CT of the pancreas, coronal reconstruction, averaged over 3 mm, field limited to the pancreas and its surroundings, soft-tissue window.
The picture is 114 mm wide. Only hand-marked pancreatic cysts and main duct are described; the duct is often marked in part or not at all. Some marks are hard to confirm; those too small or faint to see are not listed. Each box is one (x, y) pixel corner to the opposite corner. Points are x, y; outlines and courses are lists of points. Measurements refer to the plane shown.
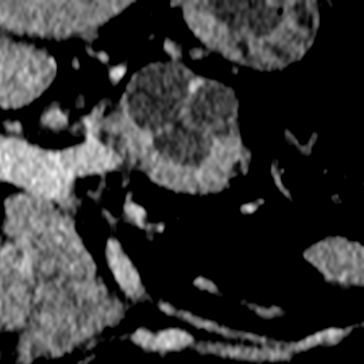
There is a pancreatic cyst, measuring about 3.6 x 3.0 cm on this plane. Its attenuation is about 10 HU. Cyst at (127, 61) to (236, 167).